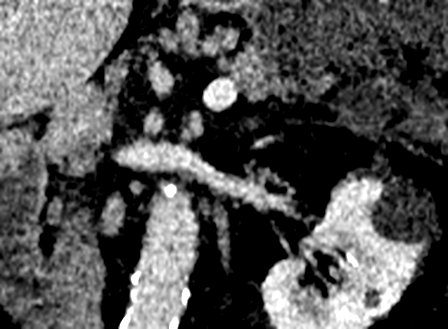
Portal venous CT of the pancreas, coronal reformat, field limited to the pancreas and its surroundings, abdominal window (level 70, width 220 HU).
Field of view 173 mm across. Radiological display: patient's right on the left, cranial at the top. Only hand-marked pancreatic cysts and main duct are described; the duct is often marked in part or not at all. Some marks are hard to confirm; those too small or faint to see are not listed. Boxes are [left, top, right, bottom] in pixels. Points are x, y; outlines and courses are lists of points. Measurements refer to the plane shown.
Description: This plane does not pass through a cyst. The main duct is cut in two separate segments on this plane, 3 to 6 mm in caliber. First duct segment: (268, 77). Position of the second duct segment: (345, 112).
Conclusion: Main duct up to about 6 mm wide where seen.